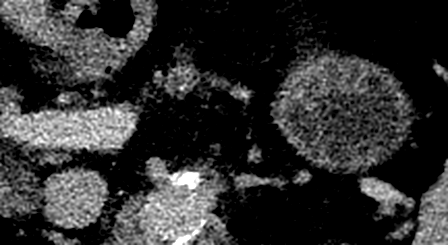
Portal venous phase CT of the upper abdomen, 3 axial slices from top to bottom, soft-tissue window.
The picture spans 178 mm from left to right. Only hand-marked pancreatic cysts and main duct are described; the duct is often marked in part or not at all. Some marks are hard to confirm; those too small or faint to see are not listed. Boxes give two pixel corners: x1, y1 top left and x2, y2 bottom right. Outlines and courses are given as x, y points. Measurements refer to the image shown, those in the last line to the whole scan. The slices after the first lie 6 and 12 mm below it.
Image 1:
A cystic lesion is seen in the pancreas; it measures about 5 mm here. Cyst at x1=178 y1=48 x2=187 y2=59.
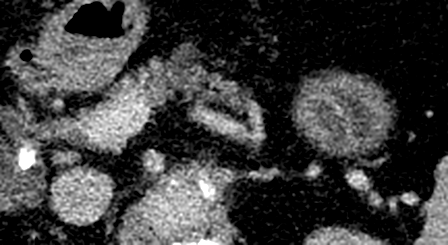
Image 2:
Pancreatic cystic lesion, about 15 by 12 mm in this plane. Position of the cyst: x1=169 y1=47 x2=196 y2=83.
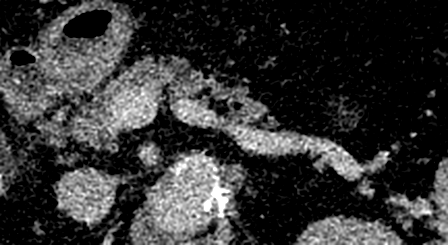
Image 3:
A cystic lesion is seen in the pancreas; it measures about 8 x 7 mm here. Cyst: x1=172 y1=64 x2=191 y2=80.
Summary: One cystic lesion in the pancreas, 21 mm.